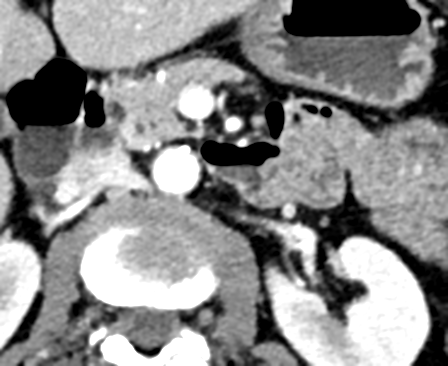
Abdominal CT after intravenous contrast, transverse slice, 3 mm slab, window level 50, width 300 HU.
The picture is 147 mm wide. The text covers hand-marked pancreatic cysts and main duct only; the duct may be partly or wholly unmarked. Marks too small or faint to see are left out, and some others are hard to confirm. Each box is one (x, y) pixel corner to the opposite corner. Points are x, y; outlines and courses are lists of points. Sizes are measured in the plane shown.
- Cysts: No pancreatic cyst is seen on this slice.
- Main duct: The main duct crosses this plane, about 3 mm wide.
- Position: Position of the main duct: (139, 127).
- Impression: Main duct up to about 3 mm wide where seen.